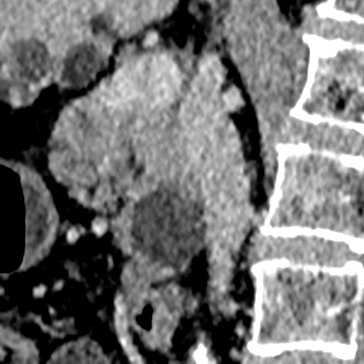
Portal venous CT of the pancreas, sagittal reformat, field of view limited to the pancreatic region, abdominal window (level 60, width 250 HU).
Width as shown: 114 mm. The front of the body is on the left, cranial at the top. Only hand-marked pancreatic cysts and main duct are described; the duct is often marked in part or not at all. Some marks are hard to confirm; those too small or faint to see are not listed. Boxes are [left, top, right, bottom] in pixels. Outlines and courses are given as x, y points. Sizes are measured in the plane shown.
{"cysts": "This plane shows a cyst in the pancreas, about 28 by 23 mm.", "measurements": "Its attenuation is about 10 HU.", "main duct": "The main pancreatic duct is cut across, about 3 mm in caliber.", "position": "Cyst at [131, 182, 203, 268]. Position of the main duct: (85, 123).", "impression": "28 mm cyst in the pancreas. Main duct up to about 3 mm wide where seen."}